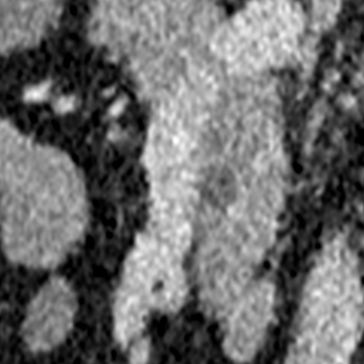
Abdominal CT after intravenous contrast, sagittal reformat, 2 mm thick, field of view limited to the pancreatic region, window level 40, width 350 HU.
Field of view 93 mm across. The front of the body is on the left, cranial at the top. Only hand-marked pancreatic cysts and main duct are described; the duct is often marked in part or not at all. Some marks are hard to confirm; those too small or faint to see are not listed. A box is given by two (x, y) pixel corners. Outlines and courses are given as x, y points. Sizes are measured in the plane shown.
Description: Pancreatic cystic lesion, about 11 x 10 mm in this plane. Its attenuation is about 15 HU; the surrounding tissue measures about 75 HU. Position of the cyst: (195, 169)-(237, 212).
Summary: Cystic lesion in the pancreas.